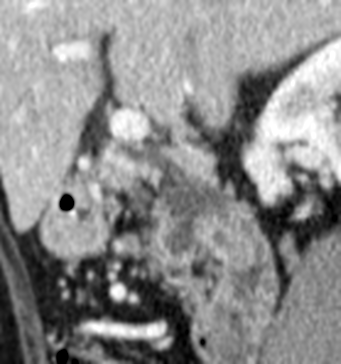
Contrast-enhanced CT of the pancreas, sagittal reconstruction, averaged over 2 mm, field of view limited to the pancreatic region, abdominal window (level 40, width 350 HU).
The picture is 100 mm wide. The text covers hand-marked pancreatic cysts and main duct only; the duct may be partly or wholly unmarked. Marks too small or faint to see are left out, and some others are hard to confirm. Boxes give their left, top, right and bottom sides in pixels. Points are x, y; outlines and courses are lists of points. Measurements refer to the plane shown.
- Cysts: This plane shows two cystic lesions in the pancreas. They are listed from left to right on the picture. The first measures about 9 by 6 mm. The second measures about 1.6 x 1.0 cm.
- Measurements: The second measures about 10 HU.
- Position: Outline of the first cyst: (136, 191) (142, 192) (147, 196) (146, 216) (143, 220) (140, 219) (129, 206) (130, 195). The edge of the second cyst runs through (176, 187) (212, 188) (220, 197) (219, 207) (216, 211) (208, 212) (197, 220) (178, 219) (166, 207) (166, 203).
- Impression: Two cystic lesions of the pancreas on this image.